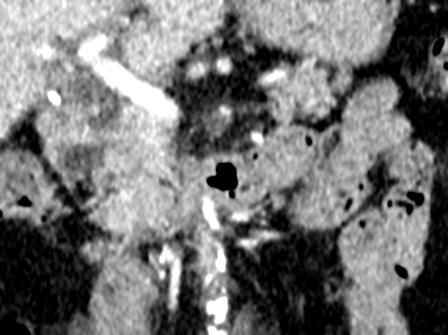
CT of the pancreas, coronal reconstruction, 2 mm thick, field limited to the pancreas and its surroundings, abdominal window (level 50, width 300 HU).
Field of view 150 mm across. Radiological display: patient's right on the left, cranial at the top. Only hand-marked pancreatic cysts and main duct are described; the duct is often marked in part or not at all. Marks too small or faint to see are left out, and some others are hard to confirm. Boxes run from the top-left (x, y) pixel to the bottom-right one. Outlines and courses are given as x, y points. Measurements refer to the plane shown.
Findings: One pancreatic cyst appears as two separate parts on this plane. From left to right on the picture: The first is about 17 by 11 mm. The second is about 4 mm. The first measures about 15 HU. Outline of the first part: 77,144 89,146 101,144 104,148 102,164 89,175 83,173 75,174 70,170 63,169 57,162 57,158 59,156 58,147. Position of the second part: (108, 177).
IMPRESSION: Cyst in the pancreas.